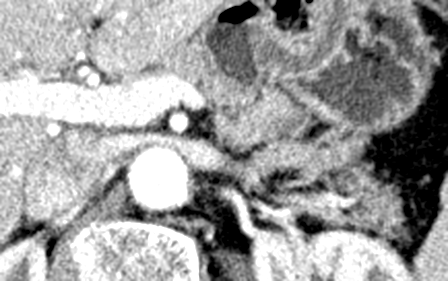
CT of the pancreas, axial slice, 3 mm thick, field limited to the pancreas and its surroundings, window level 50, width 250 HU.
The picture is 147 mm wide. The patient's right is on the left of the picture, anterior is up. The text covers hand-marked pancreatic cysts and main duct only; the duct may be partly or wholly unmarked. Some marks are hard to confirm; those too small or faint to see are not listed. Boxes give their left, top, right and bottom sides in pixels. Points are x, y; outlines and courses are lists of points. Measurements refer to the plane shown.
Findings: The main duct crosses this plane, about 3 mm in caliber. Position of the main duct: (149, 67).
IMPRESSION: Main pancreatic duct up to about 3 mm in this view.